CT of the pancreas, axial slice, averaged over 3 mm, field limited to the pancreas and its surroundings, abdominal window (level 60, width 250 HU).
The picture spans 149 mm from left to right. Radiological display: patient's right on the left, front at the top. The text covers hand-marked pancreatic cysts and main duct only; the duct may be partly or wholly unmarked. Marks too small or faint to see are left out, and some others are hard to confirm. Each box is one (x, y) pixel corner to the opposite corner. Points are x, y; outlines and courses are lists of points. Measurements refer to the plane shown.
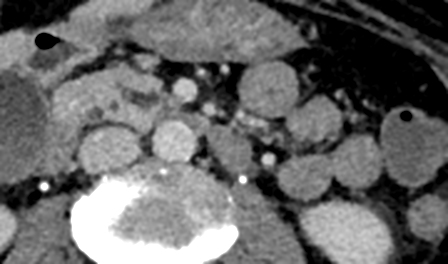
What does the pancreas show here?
This slice shows a cystic lesion in the pancreas, about 13 x 6 mm. It lies about 3 mm from the main duct. The main duct crosses this plane, about 3 mm in diameter. Position of the cyst: (122, 88) to (158, 108). Main duct: (113, 106).